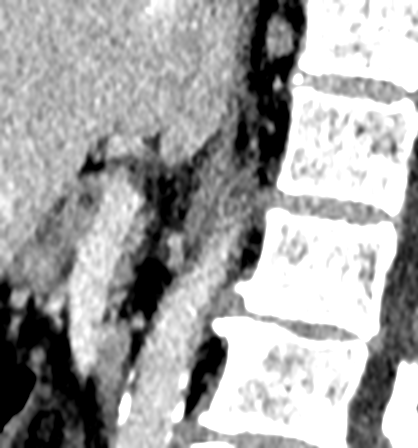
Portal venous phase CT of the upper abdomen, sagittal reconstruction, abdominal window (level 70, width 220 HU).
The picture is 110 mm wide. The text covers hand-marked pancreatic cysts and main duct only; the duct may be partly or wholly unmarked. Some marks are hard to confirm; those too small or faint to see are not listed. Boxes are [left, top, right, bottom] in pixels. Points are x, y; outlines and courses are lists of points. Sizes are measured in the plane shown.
- Cysts: No pancreatic cyst is seen on this plane.
- Main duct: The main pancreatic duct is cut across, about 5 mm wide.
- Position: Position of the main duct: (86, 201).
- Impression: Main duct up to about 5 mm wide where seen.